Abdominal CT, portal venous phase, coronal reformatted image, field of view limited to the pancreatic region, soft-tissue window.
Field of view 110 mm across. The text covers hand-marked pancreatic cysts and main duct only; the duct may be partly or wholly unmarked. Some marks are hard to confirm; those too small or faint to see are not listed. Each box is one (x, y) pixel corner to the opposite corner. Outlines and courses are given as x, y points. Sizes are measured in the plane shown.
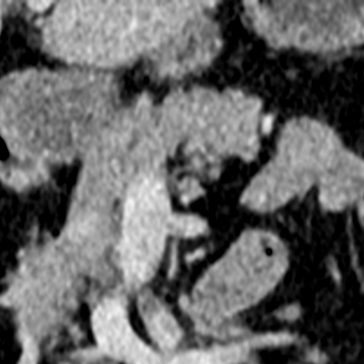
{"cysts": "This plane shows a cyst in the pancreas, about 5 mm.", "main duct": "The main duct crosses this plane, about 5 mm in diameter.", "position": "Cyst at (116, 202). Position of the main duct: (137, 134).", "impression": "5 mm cyst in the pancreas. Main duct up to about 5 mm wide where seen."}